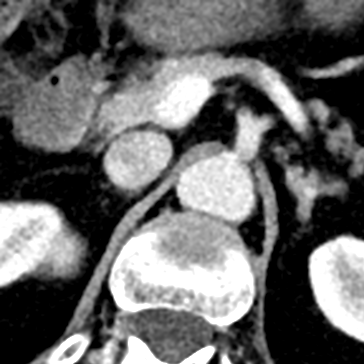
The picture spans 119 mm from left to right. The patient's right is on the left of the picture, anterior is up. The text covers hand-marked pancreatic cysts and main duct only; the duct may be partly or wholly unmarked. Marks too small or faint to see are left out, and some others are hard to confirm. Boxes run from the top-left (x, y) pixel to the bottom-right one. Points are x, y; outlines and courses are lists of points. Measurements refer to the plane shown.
Abdominal CT after intravenous contrast, axial image, 3 mm thick, field limited to the pancreas and its surroundings, window level 50, width 250 HU.
There is a pancreatic cystic lesion, measuring about 9 x 8 mm on this slice. Position of the cyst: (128, 58) to (153, 83).